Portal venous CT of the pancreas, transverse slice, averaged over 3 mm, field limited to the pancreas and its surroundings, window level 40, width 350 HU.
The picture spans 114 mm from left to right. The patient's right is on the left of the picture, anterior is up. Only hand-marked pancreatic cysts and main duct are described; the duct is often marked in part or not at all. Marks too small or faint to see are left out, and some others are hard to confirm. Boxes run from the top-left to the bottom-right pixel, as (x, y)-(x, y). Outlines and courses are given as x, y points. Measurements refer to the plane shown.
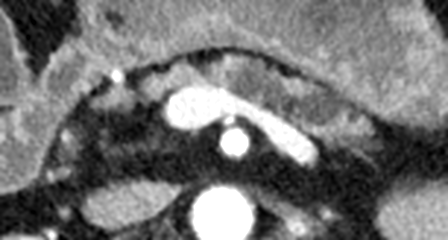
- Cysts: A single pancreatic lesion appears as two separate cystic areas that join on other planes. They are listed from left to right on the picture. The first measures about 17 by 10 mm. The second measures about 13 x 9 mm. The first and second lie within 3 mm of each other; together they span about 30 x 11 mm.
- Measurements: The attenuation of the first is about 25 HU. The second measures about 10 HU.
- Position: First part: (228, 60)-(289, 106). Second part at (292, 91)-(339, 124).
- Impression: Cystic lesion in the pancreas.